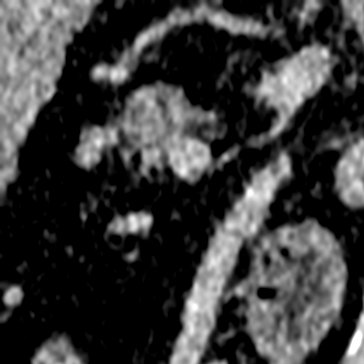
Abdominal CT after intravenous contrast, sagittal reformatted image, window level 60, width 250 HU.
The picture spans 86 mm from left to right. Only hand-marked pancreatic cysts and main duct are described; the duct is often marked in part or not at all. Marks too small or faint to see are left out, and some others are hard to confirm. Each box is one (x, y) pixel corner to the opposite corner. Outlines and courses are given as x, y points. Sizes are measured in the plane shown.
This plane shows a cystic lesion in the pancreas, about 6 by 5 mm. Cyst at (115, 128) to (138, 148).